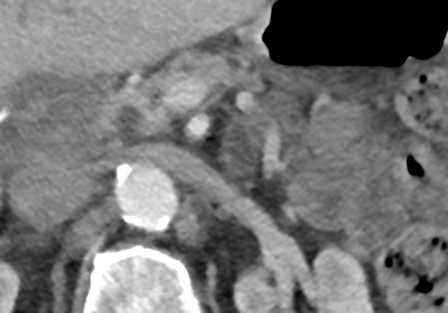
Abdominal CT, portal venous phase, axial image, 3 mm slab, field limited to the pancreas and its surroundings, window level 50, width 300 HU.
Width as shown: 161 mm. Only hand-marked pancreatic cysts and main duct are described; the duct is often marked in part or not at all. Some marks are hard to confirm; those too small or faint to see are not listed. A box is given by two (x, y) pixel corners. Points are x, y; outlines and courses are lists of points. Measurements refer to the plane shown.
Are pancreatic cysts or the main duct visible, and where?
The main duct crosses this plane, about 3 mm in caliber. Position of the main duct: (186, 69).